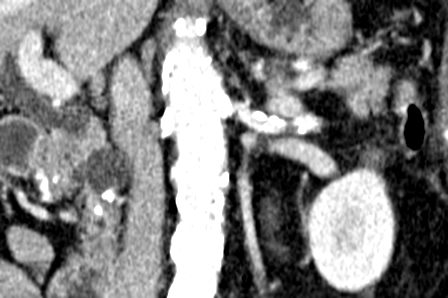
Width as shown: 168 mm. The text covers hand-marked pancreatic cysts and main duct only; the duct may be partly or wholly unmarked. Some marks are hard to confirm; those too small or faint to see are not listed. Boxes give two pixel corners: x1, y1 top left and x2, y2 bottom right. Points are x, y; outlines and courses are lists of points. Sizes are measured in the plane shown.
Portal venous phase CT of the upper abdomen, coronal reformat, 2 mm slab, field limited to the pancreas and its surroundings, window level 50, width 300 HU.
FINDINGS: This plane shows a cyst in the pancreas, about 20 by 15 mm. It measures about 10 HU, against about 90 HU in the tissue around it. The main duct is cut in two separate segments on this plane, about 3 mm wide. The edge of the cyst runs through 104,147 109,149 118,149 122,151 129,159 132,160 132,174 124,184 120,186 108,186 102,192 98,193 90,186 83,171 87,166 89,156. First duct segment at (67, 156). Second duct segment at (355, 87).
IMPRESSION: Cyst in the pancreas. Main pancreatic duct up to about 3 mm in this view.